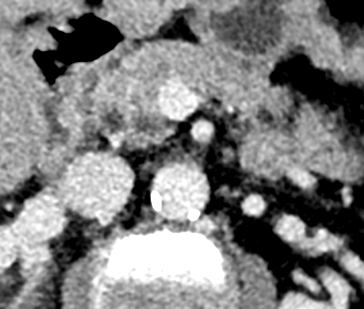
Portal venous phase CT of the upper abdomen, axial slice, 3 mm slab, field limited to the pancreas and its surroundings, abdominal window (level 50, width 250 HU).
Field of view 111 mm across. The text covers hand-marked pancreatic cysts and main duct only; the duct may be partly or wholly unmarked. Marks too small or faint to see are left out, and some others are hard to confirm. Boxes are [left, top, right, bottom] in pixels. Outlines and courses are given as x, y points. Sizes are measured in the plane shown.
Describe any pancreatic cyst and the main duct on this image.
A cystic lesion is seen in the pancreas; it measures about 8 by 6 mm here. The main duct crosses this plane, about 2 mm in caliber. Cyst: [132, 115, 153, 133]. Position of the main duct: (163, 66).